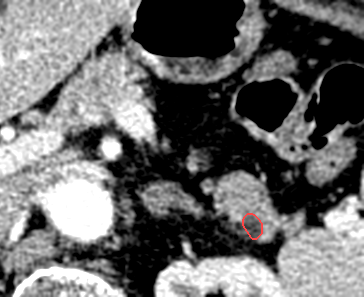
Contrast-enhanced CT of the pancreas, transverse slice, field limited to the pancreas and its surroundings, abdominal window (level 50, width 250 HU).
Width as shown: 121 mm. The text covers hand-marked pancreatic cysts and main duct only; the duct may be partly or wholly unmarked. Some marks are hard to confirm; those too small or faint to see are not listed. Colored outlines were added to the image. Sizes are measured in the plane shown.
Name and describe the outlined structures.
The red outline marks a pancreatic cyst. Pancreatic cyst, about 8 by 5 mm in this plane.